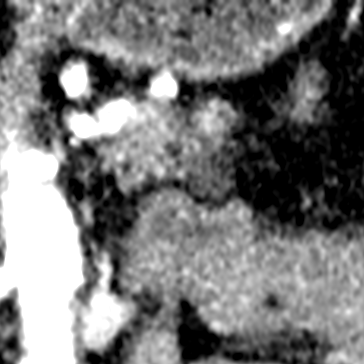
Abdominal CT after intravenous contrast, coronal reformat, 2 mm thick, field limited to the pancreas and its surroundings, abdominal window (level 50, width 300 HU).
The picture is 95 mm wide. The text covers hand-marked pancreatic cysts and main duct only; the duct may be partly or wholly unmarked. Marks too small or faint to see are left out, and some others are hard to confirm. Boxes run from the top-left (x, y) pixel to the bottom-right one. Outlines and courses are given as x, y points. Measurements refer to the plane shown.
There is a pancreatic cystic lesion, measuring about 15 x 12 mm on this plane. It measures about 10 HU. Cyst at (180, 153) to (234, 195).